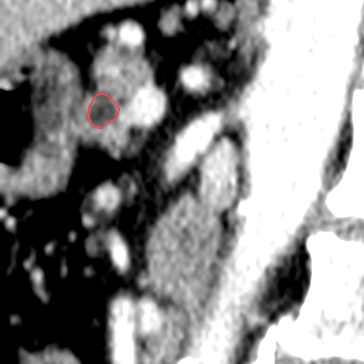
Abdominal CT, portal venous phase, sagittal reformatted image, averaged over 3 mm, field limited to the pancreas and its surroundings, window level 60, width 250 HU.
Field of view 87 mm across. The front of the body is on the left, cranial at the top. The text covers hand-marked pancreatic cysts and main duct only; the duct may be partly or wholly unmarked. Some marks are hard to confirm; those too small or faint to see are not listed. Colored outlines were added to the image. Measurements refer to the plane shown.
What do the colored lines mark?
The structure outlined in red is a cystic lesion of the pancreas. A cyst is seen in the pancreas; it measures about 8 x 7 mm here. It measures about 15 HU.